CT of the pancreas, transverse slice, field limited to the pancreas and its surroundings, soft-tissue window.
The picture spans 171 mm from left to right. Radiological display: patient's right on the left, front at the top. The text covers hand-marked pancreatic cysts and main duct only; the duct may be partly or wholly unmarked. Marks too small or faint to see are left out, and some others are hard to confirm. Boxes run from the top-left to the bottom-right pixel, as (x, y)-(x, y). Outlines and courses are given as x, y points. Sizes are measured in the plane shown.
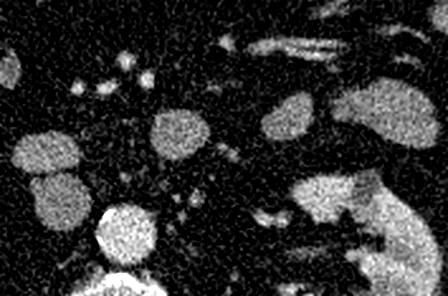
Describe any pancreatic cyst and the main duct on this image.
This slice shows a cystic lesion in the pancreas, about 7 x 5 mm. Cyst at (105, 152)-(121, 166).